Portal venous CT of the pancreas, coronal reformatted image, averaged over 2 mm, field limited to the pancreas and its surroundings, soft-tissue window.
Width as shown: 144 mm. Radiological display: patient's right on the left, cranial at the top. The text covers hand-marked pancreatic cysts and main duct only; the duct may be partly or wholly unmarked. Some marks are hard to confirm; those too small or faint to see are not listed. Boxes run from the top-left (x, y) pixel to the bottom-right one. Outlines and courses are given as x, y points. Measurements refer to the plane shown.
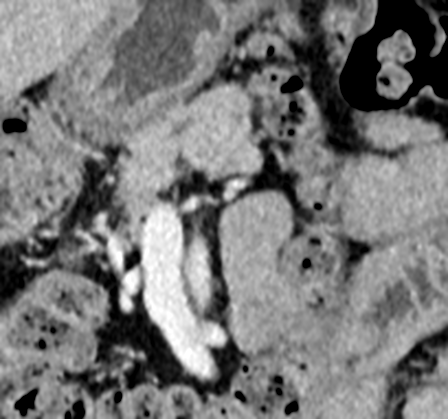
The main pancreatic duct meets this plane in two places, about 3 mm in caliber. Position of the first duct segment: (178, 127). Second duct segment at (239, 118).